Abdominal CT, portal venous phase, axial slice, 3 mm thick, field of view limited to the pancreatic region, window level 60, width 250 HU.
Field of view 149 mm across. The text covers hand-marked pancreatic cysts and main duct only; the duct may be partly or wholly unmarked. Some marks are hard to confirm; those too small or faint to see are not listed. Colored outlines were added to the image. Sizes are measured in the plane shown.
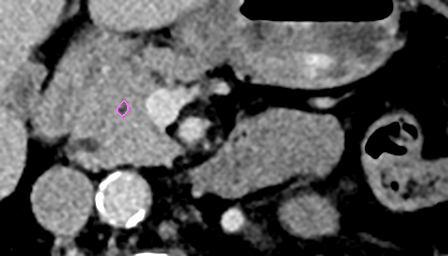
FINDINGS: The structure outlined in pink is the main pancreatic duct. This slice does not pass through a cyst. The main pancreatic duct is cut across, about 3 mm in caliber.
Summary: Main pancreatic duct up to about 3 mm in this view.